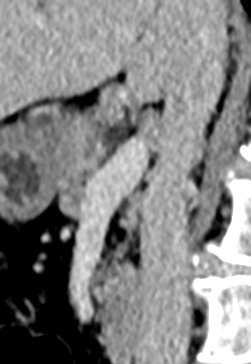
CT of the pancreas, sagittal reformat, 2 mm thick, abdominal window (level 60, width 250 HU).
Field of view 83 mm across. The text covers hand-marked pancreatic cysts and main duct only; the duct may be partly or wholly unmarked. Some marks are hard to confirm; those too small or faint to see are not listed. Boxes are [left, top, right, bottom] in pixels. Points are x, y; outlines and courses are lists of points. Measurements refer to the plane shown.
- Cysts: There is a pancreatic cystic lesion, measuring about 9 by 6 mm on this plane.
- Position: The edge of the cyst runs through 109,126 116,126 122,139 122,142 112,152 108,151 103,145 103,139.
- Impression: Pancreatic cystic lesion.